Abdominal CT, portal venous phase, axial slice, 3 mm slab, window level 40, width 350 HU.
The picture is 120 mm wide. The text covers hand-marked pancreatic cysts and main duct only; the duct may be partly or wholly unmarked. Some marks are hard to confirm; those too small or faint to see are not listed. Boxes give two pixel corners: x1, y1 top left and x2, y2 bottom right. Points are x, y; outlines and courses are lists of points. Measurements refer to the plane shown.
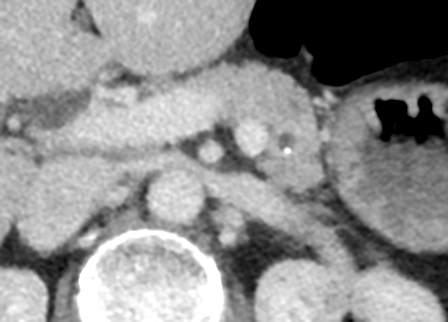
On this image: There is a pancreatic cyst, measuring about 5 mm on this slice. Position of the cyst: (285, 140).
Impression: Cyst in the pancreas.